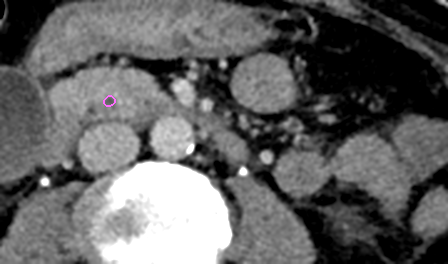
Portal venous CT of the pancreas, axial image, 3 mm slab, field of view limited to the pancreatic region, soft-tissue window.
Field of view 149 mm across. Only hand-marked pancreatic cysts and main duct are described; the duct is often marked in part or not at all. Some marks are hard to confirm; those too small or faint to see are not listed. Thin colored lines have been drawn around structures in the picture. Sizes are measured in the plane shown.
The structure outlined in pink is the main pancreatic duct. The main duct crosses this plane, about 3 mm in caliber.